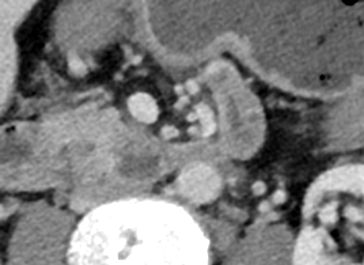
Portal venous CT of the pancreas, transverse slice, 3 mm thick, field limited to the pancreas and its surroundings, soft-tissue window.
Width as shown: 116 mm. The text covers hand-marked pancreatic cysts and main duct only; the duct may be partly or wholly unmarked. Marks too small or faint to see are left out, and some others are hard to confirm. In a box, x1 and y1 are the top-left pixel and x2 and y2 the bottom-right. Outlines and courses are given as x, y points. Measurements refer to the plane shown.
FINDINGS: Pancreatic cystic lesion, about 6 by 4 mm in this plane. Cyst at x1=56 y1=166 x2=72 y2=179.
Summary: Cystic lesion in the pancreas.